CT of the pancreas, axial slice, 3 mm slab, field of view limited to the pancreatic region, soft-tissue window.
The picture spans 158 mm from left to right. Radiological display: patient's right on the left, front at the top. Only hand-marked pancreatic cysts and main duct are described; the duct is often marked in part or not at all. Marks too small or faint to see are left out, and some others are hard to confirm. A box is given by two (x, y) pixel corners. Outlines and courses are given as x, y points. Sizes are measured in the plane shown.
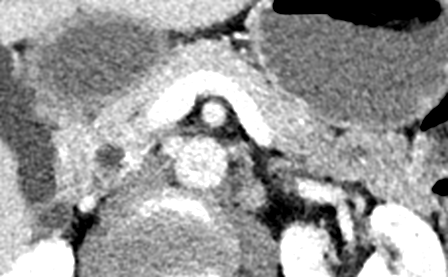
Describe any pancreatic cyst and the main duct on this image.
This slice does not pass through a cyst. The main pancreatic duct is cut across, about 3 mm in diameter. Position of the main duct: (136, 113).